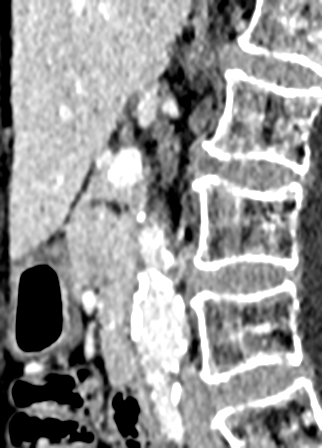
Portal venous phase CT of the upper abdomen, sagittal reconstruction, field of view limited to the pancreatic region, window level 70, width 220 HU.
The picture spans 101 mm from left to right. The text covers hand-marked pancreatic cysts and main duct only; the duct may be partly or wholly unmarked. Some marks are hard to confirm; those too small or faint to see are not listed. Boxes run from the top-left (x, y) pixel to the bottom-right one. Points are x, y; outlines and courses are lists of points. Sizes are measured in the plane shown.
Description: This plane does not pass through a cyst. The main duct is cut in two separate segments on this plane, about 4 mm in caliber. Position of the first duct segment: (95, 202). Second duct segment: (112, 204).
Summary: Main duct up to about 4 mm wide where seen.